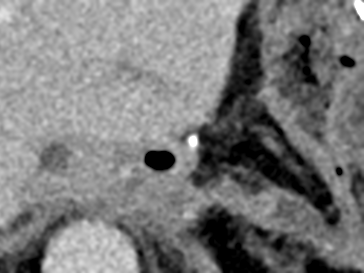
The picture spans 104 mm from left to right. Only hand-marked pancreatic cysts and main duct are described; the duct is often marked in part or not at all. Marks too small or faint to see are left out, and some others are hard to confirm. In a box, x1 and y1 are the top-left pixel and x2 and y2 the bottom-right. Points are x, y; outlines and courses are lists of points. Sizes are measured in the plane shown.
Abdominal CT, portal venous phase, transverse slice, 3 mm slab, field of view limited to the pancreatic region, window level 50, width 250 HU.
Description: There is a pancreatic cyst, measuring about 13 x 5 mm on this slice. The edge of the cyst runs through 284,201 292,201 303,206 314,216 318,228 311,232 300,222 284,217 279,210 280,204.
Conclusion: 13 mm cyst in the pancreas.